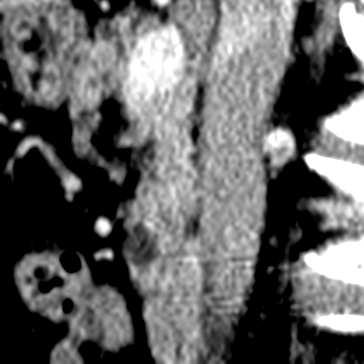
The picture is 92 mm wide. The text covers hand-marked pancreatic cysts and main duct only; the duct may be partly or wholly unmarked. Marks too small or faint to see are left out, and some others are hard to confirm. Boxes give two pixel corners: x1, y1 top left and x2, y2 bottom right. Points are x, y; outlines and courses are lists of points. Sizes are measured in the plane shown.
Contrast-enhanced CT of the pancreas, sagittal reformatted image, 3 mm thick, field limited to the pancreas and its surroundings, abdominal window (level 70, width 220 HU).
There is a pancreatic cyst, measuring about 11 by 9 mm on this plane. Its attenuation is about 10 HU. The main pancreatic duct is cut across, about 3 mm in diameter. Position of the cyst: x1=121 y1=224 x2=156 y2=266. Main duct at (119, 46).